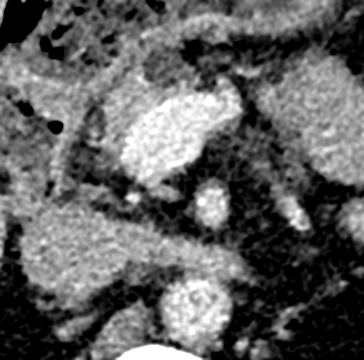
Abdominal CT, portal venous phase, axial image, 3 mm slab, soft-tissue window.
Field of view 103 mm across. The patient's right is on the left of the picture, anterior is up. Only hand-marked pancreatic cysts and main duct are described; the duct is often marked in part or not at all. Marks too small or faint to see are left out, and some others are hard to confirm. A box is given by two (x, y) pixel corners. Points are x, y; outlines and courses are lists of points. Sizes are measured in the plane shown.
On this image: This slice shows a cystic lesion in the pancreas, about 12 by 10 mm. Its attenuation is about 10 HU. Cyst at (144, 50)-(183, 87).
Impression: Cystic lesion in the pancreas.